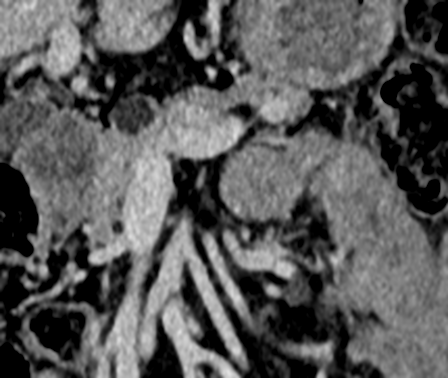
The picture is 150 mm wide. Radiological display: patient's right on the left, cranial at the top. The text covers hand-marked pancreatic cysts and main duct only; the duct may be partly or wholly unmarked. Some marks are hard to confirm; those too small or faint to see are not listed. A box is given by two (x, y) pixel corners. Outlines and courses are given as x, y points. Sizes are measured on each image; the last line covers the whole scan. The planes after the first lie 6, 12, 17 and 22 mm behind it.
Contrast-enhanced CT of the pancreas, 5 coronal reformats from front to back, soft-tissue window.
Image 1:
A cystic lesion is seen in the pancreas; it measures about 14 mm here. The main pancreatic duct meets this plane in two places, about 2 mm in diameter. Cyst: (113, 95)-(153, 136). First duct segment at (127, 165). Position of the second duct segment: (273, 89).
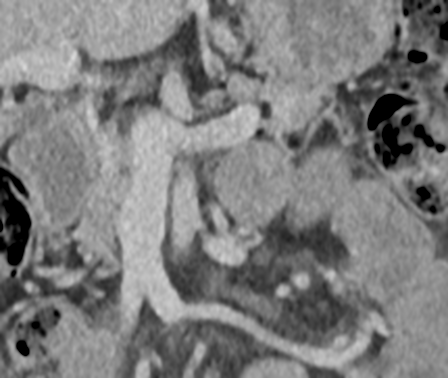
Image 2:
This plane shows a cystic lesion in the pancreas, about 12 by 6 mm. The main pancreatic duct is cut across, about 3 mm in caliber. Position of the cyst: (117, 107)-(135, 139). Main duct: (123, 171).
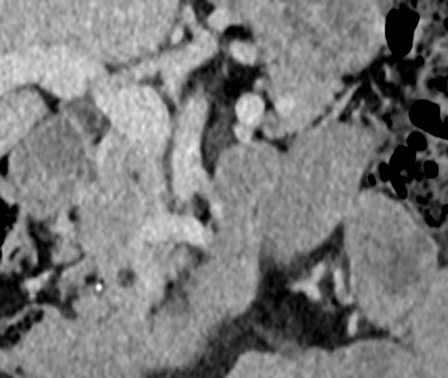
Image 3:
A cystic lesion is seen in the pancreas; it measures about 8 x 6 mm here. It comes within 1 mm of the main duct here. The main duct is cut in two separate segments on this plane, about 3 mm in caliber. Position of the cyst: (117, 265)-(133, 288). Position of the first duct segment: (134, 176). The second duct segment runs through (133, 283) (135, 275).
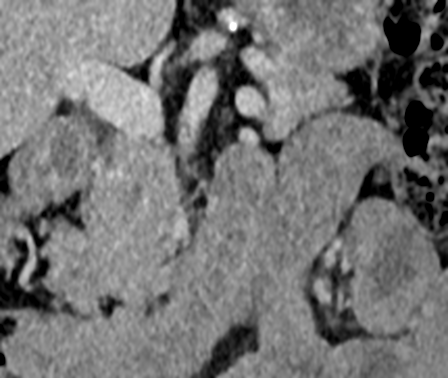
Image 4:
The main pancreatic duct is cut across, about 3 mm in caliber. Main duct: (137, 189).
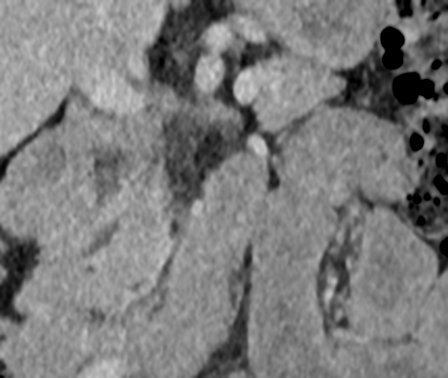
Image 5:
This plane does not pass through a cyst. The main duct is cut in two separate segments on this plane, 2 to 4 mm in diameter. The first duct segment runs through (89, 252) (112, 227). Position of the second duct segment: (300, 89).
IMPRESSION: Two pancreatic cysts; the largest measures up to 18 mm. Main pancreatic duct up to about 4 mm.